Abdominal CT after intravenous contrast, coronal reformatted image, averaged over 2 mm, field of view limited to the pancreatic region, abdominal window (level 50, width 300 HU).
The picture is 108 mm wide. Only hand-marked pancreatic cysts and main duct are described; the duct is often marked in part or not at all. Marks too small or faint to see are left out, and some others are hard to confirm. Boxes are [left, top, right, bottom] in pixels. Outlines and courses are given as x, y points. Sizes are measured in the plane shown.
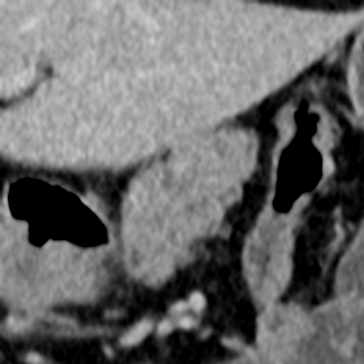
Description: There is a pancreatic cystic lesion, measuring about 3 mm on this plane. Position of the cyst: (221, 149).
Conclusion: Pancreatic cystic lesion.